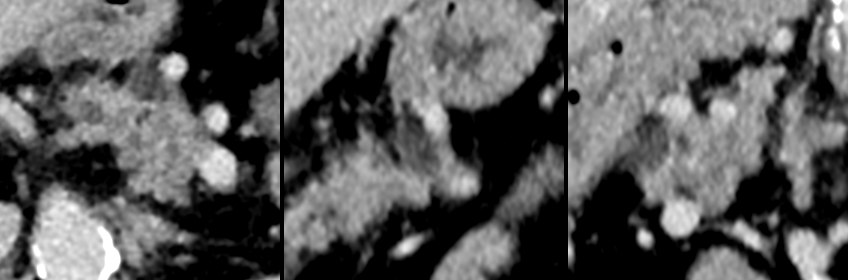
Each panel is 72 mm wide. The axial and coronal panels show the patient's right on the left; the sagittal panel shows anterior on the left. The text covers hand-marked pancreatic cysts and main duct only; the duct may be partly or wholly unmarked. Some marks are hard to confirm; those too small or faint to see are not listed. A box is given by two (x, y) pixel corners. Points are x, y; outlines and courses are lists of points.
Contrast-enhanced CT of the pancreas, three planes through a lesion (from the left: axial, coronal, sagittal), soft-tissue window.
The three planes cross in a pancreatic cyst. Dimensions on these planes: 10 (transverse) x 12 (AP) x 12 (craniocaudal) mm. Measured obliquely, it reaches about 14 mm. The panels also cut one other cyst. The attenuation of the central lesion is about 0 HU. The main pancreatic duct is visible on the sagittal panel, about 3 mm in caliber. At its closest the lesion is about 4 mm from the main duct. The edge of the cyst on the axial panel runs through (147, 58) (153, 59) (157, 64) (166, 87) (166, 91) (162, 95) (139, 96) (130, 90) (130, 72) (141, 60). Outline of the cyst on the coronal panel: (415, 129) (427, 133) (436, 145) (435, 165) (427, 174) (415, 173) (410, 162) (401, 153) (403, 140). The edge of the cyst on the sagittal panel runs through (652, 126) (659, 127) (667, 138) (656, 166) (648, 172) (625, 170) (622, 167) (625, 150).